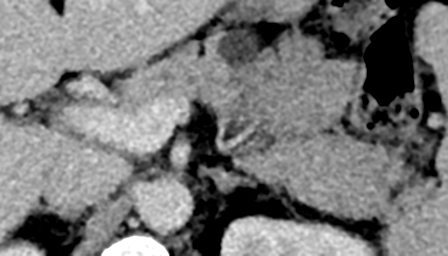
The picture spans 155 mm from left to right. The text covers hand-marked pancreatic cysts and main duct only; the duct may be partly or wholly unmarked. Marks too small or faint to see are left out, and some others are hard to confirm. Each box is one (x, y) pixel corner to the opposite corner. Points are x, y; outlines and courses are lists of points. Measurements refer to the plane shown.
Abdominal CT after intravenous contrast, axial image, 3 mm thick, field of view limited to the pancreatic region, abdominal window (level 60, width 250 HU).
Description: A cyst is seen in the pancreas; it measures about 15 x 14 mm here. Its attenuation is about 5 HU. The main duct crosses this plane, about 2 mm in diameter. Cyst: (218, 27) to (258, 67). Main duct at (166, 76).
Impression: Pancreatic cyst. Main duct up to about 2 mm wide where seen.